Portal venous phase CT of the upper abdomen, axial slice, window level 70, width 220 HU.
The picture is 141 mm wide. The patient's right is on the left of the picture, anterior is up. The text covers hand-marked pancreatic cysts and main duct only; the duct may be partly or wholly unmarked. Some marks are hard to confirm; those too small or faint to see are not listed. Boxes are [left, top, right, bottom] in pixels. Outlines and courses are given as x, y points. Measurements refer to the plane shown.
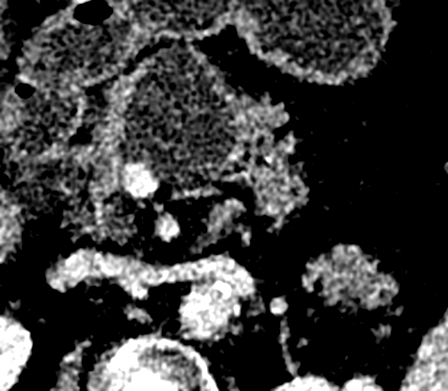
- Cysts: There is a pancreatic cystic lesion, measuring about 4.3 x 3.6 cm on this slice.
- Measurements: Its attenuation is about 5 HU.
- Position: Outline of the cyst: 176,48 182,48 190,54 202,67 206,76 213,81 214,89 229,104 234,114 232,122 236,128 235,146 221,162 221,170 208,180 198,177 190,184 168,183 143,161 132,160 122,149 125,140 123,113 135,89 136,81 156,57.
- Impression: Cystic lesion in the pancreas.